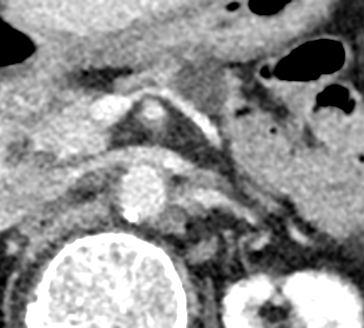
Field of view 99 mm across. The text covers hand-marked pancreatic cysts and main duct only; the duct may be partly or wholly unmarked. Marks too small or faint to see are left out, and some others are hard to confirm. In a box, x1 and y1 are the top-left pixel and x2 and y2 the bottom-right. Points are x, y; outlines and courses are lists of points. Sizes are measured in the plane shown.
Portal venous CT of the pancreas, axial image, 3 mm thick, field limited to the pancreas and its surroundings, soft-tissue window.
Two pancreatic cysts are seen on this slice. From left to right on the picture: The first measures about 6 mm. The second measures about 1.6 x 1.3 cm. The second measures about 15 HU, against about 75 HU in the tissue around it. Position of the first cyst: x1=33 y1=150 x2=53 y2=168. Outline of the second cyst: 207,63 217,64 224,75 226,96 220,111 217,113 201,111 180,94 172,84 174,77 182,68 198,68.